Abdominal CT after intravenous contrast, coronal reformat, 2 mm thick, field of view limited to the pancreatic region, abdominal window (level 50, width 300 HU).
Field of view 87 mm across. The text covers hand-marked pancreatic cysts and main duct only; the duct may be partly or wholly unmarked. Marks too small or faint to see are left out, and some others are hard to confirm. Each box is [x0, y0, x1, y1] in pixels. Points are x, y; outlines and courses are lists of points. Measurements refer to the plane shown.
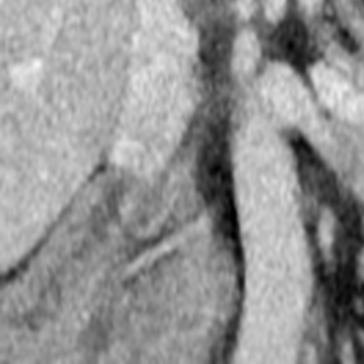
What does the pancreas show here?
Pancreatic cystic lesion, about 12 x 8 mm in this plane. Cyst: [78, 310, 118, 350].